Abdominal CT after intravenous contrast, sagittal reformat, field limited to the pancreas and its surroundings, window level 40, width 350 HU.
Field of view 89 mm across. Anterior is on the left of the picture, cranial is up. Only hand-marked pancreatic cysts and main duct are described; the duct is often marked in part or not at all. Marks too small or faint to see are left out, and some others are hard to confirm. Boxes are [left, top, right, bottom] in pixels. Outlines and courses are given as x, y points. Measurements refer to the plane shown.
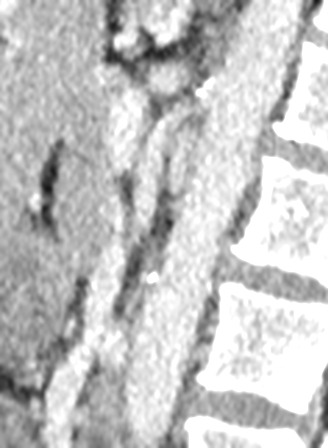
No pancreatic cyst is seen on this plane. The main duct crosses this plane, about 3 mm wide. Main duct: (84, 159).